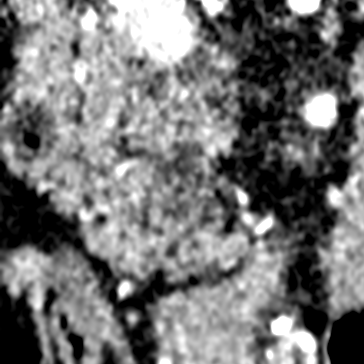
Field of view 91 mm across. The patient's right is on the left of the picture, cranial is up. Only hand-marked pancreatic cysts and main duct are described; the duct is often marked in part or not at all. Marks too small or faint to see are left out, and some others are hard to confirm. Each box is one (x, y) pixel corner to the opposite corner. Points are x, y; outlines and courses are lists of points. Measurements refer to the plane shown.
Contrast-enhanced CT of the pancreas, coronal reformatted image, abdominal window (level 50, width 300 HU).
Findings: There are three pancreatic cystic lesions in view. They are listed from left to right on the picture. The first is about 9 by 6 mm. The second is about 13 x 8 mm. The third is about 10 x 9 mm. The attenuation of the second is about -5 HU; the surrounding tissue measures about 80 HU. The third measures about 25 HU, against about 100 HU in the tissue around it. The edge of the first cyst runs through 154,72 161,72 165,75 165,85 153,96 141,95 131,82 143,75 150,75. The edge of the second cyst runs through 179,144 198,151 198,164 190,175 164,176 152,166 150,162 152,153 157,148 171,148. Outline of the third cyst: 196,48 200,48 207,55 216,74 200,85 182,84 179,82 176,72 182,61.
Impression: Three pancreatic cysts in this view.